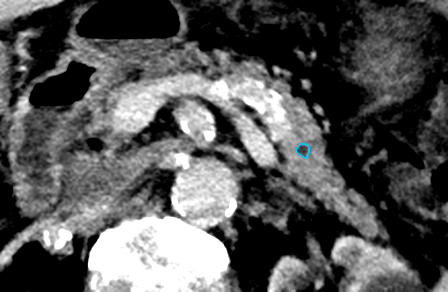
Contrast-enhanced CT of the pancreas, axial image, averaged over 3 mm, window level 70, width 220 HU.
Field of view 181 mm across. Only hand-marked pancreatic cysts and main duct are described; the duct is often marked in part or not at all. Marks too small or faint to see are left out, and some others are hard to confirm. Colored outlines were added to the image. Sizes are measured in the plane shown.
FINDINGS: The blue outline marks the main pancreatic duct. The main duct crosses this plane, about 4 mm in diameter.
Impression: Main duct up to about 4 mm wide where seen.